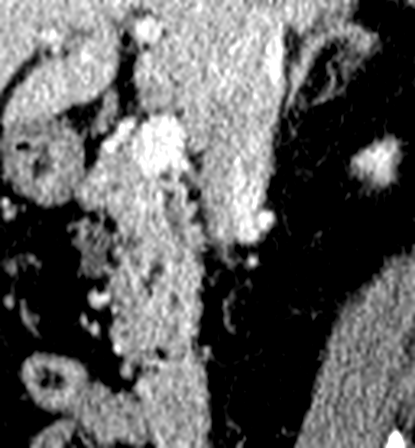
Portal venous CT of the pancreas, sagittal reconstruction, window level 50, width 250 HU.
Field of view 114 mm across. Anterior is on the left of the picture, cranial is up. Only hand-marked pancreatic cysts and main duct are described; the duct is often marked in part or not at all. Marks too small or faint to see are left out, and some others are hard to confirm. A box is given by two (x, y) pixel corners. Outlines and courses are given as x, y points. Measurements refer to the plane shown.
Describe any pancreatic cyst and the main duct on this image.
No pancreatic cyst is seen on this plane. The main duct crosses this plane, about 3 mm wide. Main duct: (174, 298).